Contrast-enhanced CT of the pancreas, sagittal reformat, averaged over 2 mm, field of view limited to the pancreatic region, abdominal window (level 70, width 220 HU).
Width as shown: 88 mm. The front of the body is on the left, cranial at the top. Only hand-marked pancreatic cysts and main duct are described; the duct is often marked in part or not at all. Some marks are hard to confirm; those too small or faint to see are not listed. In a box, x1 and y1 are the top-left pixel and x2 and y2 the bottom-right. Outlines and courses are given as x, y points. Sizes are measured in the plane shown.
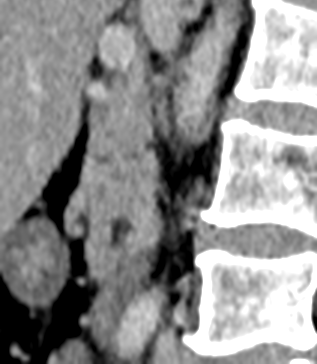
There is a pancreatic cystic lesion, measuring about 9 by 6 mm on this plane. Cyst at x1=111 y1=215 x2=131 y2=245.